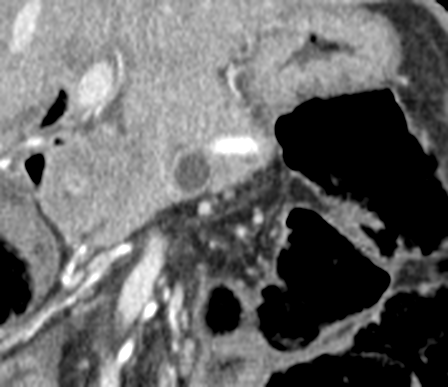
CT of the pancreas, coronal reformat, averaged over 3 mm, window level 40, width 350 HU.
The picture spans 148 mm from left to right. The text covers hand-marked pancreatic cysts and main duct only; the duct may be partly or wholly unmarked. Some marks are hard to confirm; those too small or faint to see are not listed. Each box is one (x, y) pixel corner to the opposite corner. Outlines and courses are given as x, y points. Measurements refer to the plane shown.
Description: A cystic lesion is seen in the pancreas; it measures about 14 x 11 mm here. Its attenuation is about 15 HU. The main pancreatic duct meets this plane in two places, about 3 mm in caliber. Outline of the cyst: 193,153 200,153 203,155 209,166 209,175 206,181 198,189 191,192 183,192 175,181 175,170 181,158. First duct segment at (174, 148). Second duct segment at (250, 160).
Summary: Pancreatic cystic lesion. Main pancreatic duct up to about 3 mm in this view.